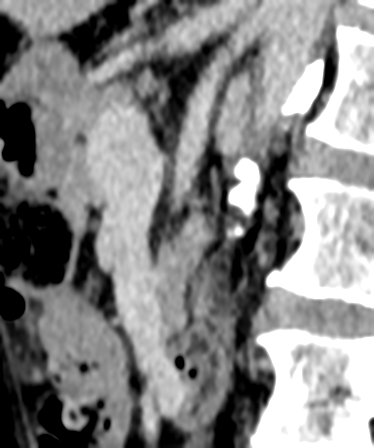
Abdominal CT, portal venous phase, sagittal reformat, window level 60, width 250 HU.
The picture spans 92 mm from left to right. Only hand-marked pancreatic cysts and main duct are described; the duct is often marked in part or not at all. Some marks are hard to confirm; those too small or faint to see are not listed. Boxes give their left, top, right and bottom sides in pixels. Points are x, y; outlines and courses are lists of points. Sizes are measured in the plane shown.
{"cysts": "This plane does not pass through a cyst.", "main duct": "The main pancreatic duct is cut across, about 3 mm wide.", "position": "Main duct: (80, 139).", "impression": "Main pancreatic duct up to about 3 mm in this view."}